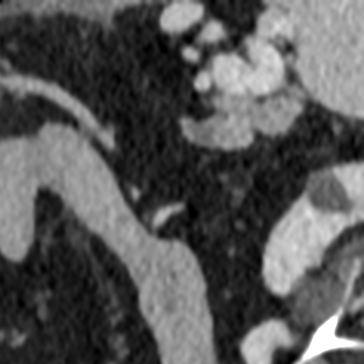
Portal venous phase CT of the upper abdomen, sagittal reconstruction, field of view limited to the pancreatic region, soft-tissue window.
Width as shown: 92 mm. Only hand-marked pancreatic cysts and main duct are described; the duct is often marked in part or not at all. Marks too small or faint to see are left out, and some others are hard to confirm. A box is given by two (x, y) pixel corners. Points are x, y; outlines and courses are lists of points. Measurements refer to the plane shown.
FINDINGS: A cyst is seen in the pancreas; it measures about 8 x 5 mm here. Position of the cyst: (190, 122)-(213, 144).
Conclusion: Cyst in the pancreas.